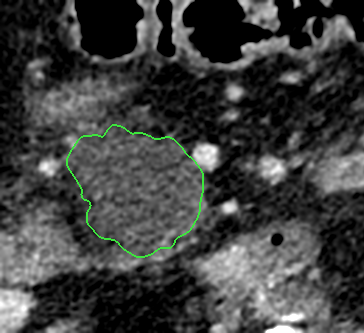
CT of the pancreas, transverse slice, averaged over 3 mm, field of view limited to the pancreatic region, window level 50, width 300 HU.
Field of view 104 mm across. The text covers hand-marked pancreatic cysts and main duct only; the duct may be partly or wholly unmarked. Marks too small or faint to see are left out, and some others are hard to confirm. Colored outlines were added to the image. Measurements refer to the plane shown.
Findings: The green outline marks a pancreatic cyst. A cystic lesion is seen in the pancreas; it measures about 41 x 34 mm here. Its attenuation is about 5 HU.
Conclusion: Cystic lesion in the pancreas.